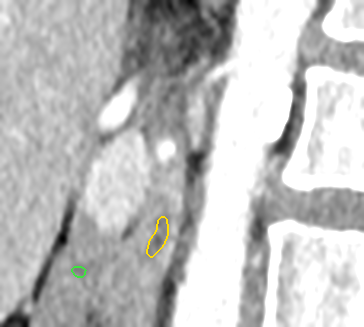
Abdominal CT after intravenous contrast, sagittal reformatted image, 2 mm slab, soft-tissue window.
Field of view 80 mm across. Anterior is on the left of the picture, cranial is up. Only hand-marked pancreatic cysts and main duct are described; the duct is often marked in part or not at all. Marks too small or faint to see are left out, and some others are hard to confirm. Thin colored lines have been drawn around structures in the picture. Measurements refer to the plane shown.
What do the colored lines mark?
The yellow outline marks a pancreatic cyst. The structure outlined in green is the main pancreatic duct. Pancreatic cystic lesion, about 9 x 3 mm in this plane. The main pancreatic duct is cut across, about 2 mm in diameter.